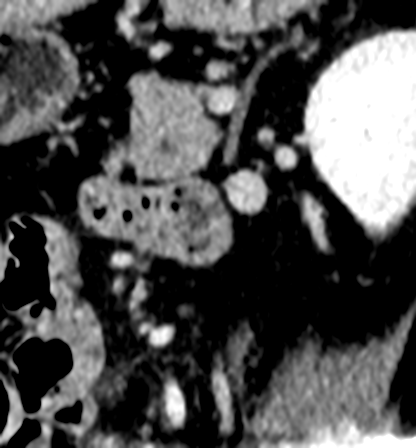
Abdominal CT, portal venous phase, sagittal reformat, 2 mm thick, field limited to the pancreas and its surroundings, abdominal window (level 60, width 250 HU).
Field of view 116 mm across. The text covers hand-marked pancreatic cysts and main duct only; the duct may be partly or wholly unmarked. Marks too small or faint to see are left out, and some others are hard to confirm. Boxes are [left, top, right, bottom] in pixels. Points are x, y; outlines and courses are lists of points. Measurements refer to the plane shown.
No pancreatic cyst is seen on this plane. The main duct crosses this plane, about 3 mm in caliber. Position of the main duct: (165, 146).